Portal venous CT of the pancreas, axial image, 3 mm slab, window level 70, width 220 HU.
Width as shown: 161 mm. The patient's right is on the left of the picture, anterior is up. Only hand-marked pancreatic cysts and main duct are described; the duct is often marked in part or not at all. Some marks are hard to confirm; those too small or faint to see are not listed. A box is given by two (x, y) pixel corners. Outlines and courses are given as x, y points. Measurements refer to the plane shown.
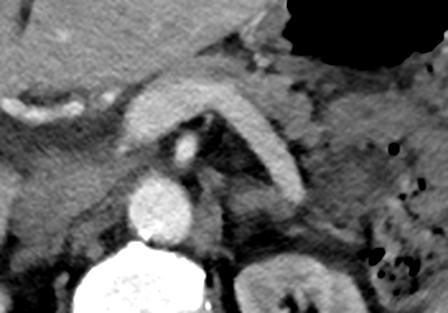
Description: The main duct can be followed for about 10 mm on this slice, about 2 mm in caliber. The main duct runs through (213, 69) (233, 75).
IMPRESSION: Main pancreatic duct up to about 2 mm in this view.